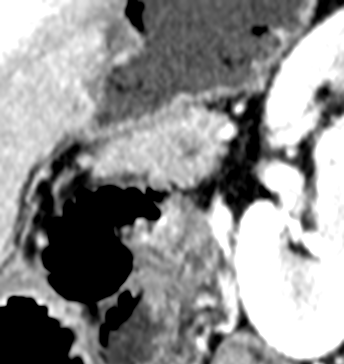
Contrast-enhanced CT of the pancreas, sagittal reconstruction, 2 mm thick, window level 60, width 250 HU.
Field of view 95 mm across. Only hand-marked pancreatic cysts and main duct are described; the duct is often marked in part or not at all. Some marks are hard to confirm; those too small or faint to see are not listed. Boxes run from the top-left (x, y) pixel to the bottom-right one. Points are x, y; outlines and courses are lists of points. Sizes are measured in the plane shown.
{"cysts": "Pancreatic cyst, about 7 by 4 mm in this plane.", "position": "Cyst at (181, 140) to (197, 160).", "impression": "Pancreatic cyst, up to 7 mm."}